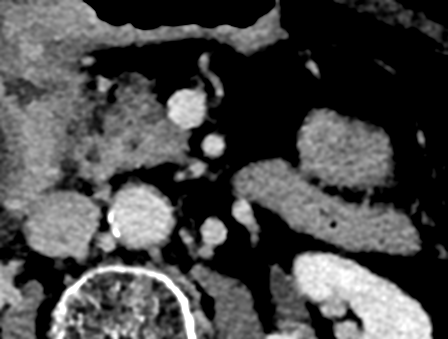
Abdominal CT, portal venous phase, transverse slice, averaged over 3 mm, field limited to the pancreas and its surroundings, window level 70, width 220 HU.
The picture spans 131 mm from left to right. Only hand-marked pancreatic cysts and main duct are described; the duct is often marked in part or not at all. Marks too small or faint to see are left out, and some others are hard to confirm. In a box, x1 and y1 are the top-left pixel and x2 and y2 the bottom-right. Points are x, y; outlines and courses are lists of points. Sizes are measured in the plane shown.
The main duct crosses this plane, about 3 mm in diameter. Main duct: (132, 144).